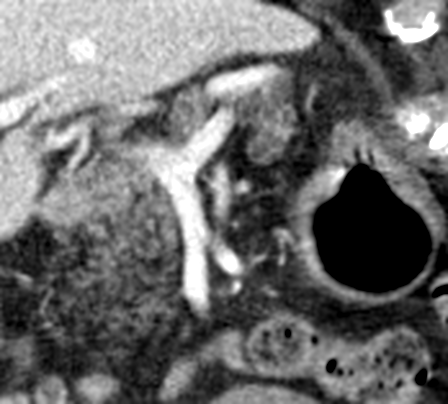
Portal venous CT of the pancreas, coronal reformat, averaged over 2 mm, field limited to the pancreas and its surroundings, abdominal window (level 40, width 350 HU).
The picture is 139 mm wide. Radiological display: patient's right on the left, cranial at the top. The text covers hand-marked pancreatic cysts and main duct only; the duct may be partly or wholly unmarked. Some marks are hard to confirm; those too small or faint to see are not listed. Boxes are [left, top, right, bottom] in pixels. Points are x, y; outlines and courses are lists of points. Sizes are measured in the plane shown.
FINDINGS: A cyst is seen in the pancreas; it measures about 8 by 6 mm here. Cyst at [272, 76, 291, 99].
Impression: Pancreatic cyst.